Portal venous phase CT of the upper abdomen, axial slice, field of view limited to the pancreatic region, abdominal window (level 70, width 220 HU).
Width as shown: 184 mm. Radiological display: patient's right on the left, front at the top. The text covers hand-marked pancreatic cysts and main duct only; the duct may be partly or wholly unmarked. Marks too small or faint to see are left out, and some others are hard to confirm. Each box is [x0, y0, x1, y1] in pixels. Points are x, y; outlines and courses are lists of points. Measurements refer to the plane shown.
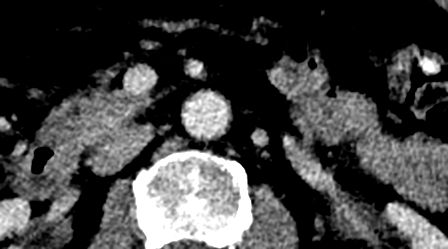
Description: Pancreatic cyst, about 4 mm in this plane. Position of the cyst: (75, 110).
Summary: Cyst in the pancreas.